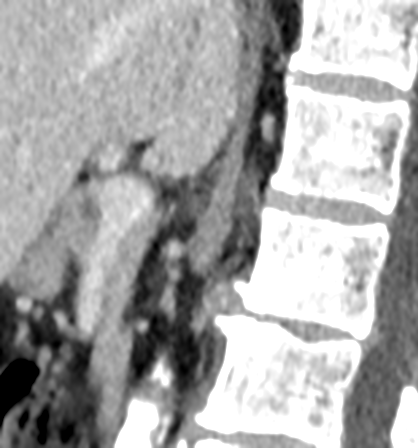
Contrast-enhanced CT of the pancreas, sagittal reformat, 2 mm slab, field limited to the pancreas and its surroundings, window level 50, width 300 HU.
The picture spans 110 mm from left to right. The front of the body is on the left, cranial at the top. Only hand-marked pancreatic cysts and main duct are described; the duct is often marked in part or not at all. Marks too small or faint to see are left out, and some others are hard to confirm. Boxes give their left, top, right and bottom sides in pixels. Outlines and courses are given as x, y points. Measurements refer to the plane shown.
This plane does not pass through a cyst. The main pancreatic duct is cut across, about 5 mm in caliber. Main duct: (87, 210).